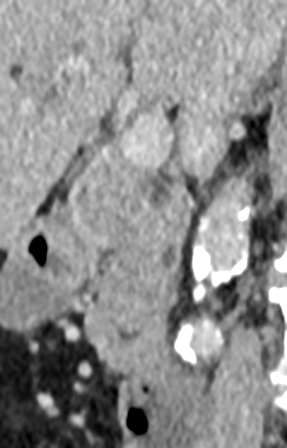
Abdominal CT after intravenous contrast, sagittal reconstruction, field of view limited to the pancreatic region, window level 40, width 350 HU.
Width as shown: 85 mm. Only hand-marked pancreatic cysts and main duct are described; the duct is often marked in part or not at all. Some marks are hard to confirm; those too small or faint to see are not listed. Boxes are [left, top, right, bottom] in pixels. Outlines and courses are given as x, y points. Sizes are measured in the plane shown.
Findings: Pancreatic cystic lesion, about 6 by 4 mm in this plane. The main pancreatic duct is cut across, about 3 mm in caliber. Position of the cyst: [118, 329, 138, 343]. Position of the main duct: (168, 257).
Conclusion: 6 mm cystic lesion in the pancreas. Main duct up to about 3 mm wide where seen.